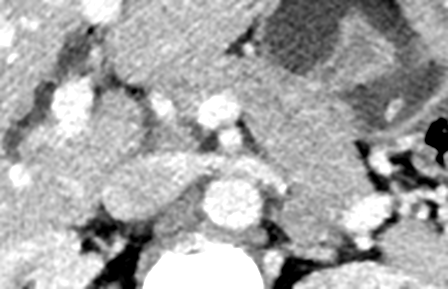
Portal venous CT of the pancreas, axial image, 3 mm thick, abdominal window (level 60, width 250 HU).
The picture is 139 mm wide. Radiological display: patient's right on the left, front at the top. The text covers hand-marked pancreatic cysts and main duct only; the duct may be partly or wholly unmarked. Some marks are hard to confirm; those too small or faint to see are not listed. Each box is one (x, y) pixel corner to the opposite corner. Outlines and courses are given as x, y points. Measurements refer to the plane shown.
Description: This slice does not pass through a cyst. The main duct crosses this plane, about 3 mm in caliber. Position of the main duct: (244, 75).
Summary: Main duct up to about 3 mm wide where seen.